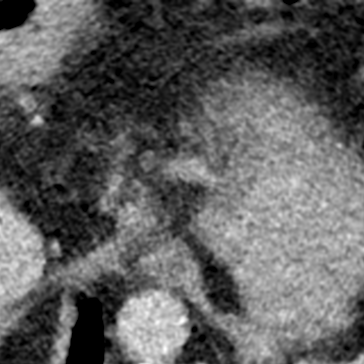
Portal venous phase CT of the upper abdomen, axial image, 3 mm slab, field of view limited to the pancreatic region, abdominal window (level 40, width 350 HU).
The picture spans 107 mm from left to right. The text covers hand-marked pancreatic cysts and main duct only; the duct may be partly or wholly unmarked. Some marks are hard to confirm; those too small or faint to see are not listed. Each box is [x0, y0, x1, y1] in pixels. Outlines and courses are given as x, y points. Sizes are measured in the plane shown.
- Cysts: This slice shows a cyst in the pancreas, about 4 mm.
- Position: Cyst: (119, 142).
- Impression: Pancreatic cyst.